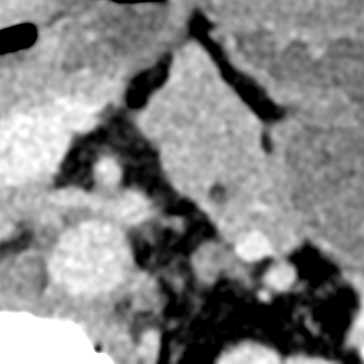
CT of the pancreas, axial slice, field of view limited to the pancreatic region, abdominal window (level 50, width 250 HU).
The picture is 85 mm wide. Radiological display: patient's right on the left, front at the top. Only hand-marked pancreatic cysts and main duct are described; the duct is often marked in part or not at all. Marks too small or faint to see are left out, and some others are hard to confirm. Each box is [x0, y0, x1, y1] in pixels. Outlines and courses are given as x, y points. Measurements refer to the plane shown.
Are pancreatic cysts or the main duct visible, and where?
Pancreatic cyst, about 5 mm in this plane. Position of the cyst: (217, 193).